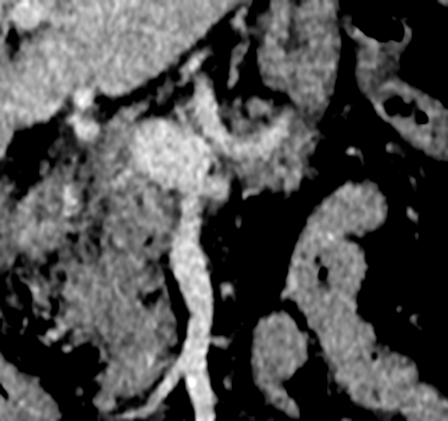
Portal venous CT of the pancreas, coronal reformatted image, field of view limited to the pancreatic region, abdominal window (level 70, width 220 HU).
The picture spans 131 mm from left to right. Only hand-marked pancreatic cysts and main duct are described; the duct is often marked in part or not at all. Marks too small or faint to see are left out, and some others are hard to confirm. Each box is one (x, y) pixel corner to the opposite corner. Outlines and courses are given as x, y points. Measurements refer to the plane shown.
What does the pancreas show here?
This plane shows a cystic lesion in the pancreas, about 4 mm. The main pancreatic duct is cut across, about 3 mm in diameter. Position of the cyst: (149, 241). Main duct at (139, 203).